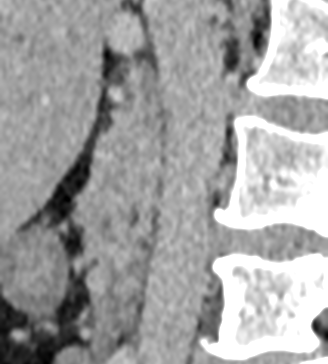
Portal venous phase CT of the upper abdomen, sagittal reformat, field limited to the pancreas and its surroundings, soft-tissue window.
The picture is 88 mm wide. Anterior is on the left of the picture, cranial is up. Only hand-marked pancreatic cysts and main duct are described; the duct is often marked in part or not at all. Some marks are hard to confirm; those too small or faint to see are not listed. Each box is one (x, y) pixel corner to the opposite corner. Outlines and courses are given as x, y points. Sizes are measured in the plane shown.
{"main duct": "The main duct crosses this plane, about 3 mm wide.", "position": "Main duct: (135, 213).", "impression": "Main pancreatic duct up to about 3 mm in this view."}